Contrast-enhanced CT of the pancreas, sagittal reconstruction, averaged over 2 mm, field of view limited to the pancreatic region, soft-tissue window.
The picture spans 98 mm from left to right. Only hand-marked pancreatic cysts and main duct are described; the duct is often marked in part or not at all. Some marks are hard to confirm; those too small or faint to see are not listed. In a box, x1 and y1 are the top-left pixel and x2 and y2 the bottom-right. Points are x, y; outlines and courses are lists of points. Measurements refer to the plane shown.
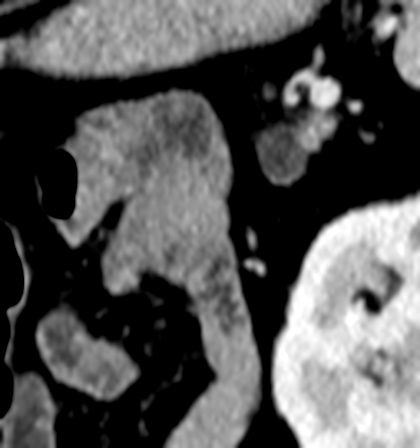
This plane shows a cystic lesion in the pancreas, about 1.3 x 1.1 cm. Its attenuation is about 5 HU. The edge of the cyst runs through 270,125 293,132 303,148 306,160 306,164 301,170 282,180 276,178 261,164 255,151 258,138.